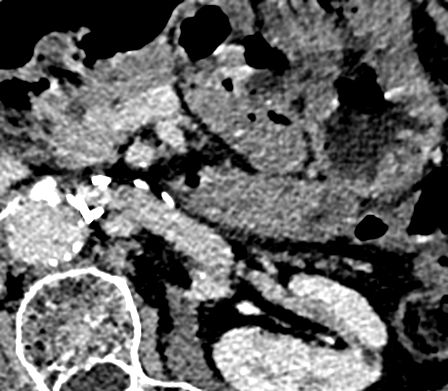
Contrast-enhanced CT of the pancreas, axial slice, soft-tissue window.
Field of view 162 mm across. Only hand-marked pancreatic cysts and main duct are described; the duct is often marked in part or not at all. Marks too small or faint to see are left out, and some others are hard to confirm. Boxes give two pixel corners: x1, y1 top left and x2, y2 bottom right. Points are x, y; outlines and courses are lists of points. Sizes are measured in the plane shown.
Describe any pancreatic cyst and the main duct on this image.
There is a pancreatic cyst, measuring about 4 mm on this slice. The distance from it to the main pancreatic duct is about 6 mm. The main pancreatic duct is cut across, about 2 mm in caliber. Cyst at (112, 77). Position of the main duct: (116, 101).